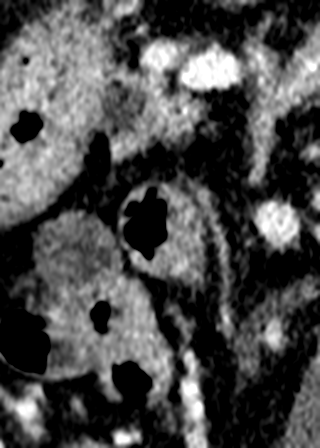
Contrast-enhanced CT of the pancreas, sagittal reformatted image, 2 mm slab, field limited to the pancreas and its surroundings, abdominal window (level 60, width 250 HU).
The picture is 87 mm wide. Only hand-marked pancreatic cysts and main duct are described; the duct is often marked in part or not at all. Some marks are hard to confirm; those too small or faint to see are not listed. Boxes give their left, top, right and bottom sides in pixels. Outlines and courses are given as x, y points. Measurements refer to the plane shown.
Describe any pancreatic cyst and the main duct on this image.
Pancreatic cystic lesion, about 15 x 10 mm in this plane. It measures about 10 HU, against about 75 HU in the tissue around it. Position of the cyst: left=107, top=85, right=144, bottom=135.